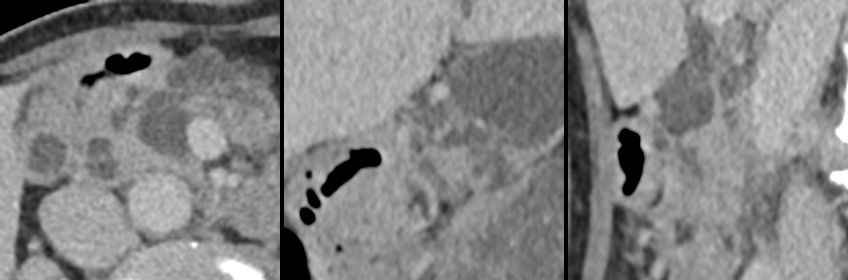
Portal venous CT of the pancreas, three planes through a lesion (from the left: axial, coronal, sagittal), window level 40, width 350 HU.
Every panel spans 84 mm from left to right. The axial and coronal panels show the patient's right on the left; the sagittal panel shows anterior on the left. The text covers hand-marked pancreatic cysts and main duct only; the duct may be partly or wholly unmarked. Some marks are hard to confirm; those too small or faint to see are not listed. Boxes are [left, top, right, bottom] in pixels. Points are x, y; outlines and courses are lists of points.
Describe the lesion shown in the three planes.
Pancreatic cyst, seen in three planes. Dimensions on these planes: 3 (transverse) x 4 (AP) x 5 (craniocaudal) mm. The panels also cut one other cyst. Cyst on the axial panel at (132, 92). Position of the cyst on the coronal panel: [411, 135, 421, 151]. Position of the cyst on the sagittal panel: [656, 134, 667, 149].